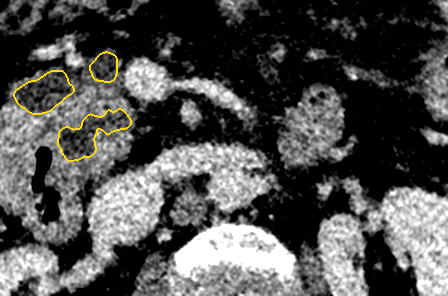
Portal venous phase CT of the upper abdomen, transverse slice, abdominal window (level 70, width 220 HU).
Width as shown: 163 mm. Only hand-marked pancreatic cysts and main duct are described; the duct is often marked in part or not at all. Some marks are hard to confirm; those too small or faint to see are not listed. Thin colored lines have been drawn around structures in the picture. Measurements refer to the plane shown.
- Outlines: The yellow outlines mark pancreatic cysts.
- Cysts: This slice shows three cystic lesions in the pancreas. From left to right on the picture: The first measures about 2.1 x 1.3 cm. The second measures about 27 x 12 mm. The third is about 11 by 9 mm.
- Measurements: The attenuation of the first is about 5 HU. The second measures about 10 HU.
- Impression: Three pancreatic cysts in this view.